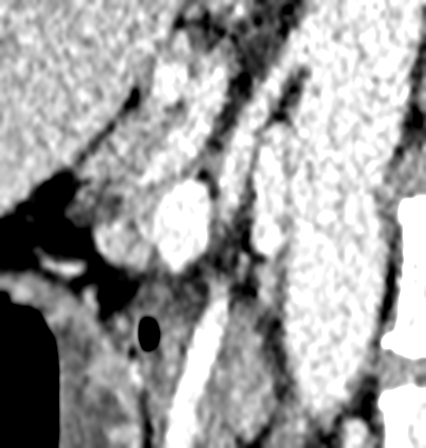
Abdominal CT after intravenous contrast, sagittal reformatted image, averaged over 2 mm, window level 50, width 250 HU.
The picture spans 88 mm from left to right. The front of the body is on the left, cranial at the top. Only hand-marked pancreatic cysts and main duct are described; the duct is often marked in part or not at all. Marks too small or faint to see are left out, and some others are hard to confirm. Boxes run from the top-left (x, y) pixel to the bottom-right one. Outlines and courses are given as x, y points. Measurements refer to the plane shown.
Description: Pancreatic cystic lesion, about 12 x 7 mm in this plane. Its attenuation is about 10 HU. The main duct crosses this plane, about 3 mm wide. Outline of the cyst: 114,193 121,197 122,211 112,222 82,230 75,228 67,219 68,206 82,202 93,195. Main duct at (131, 223).
Conclusion: Pancreatic cystic lesion. Main pancreatic duct up to about 3 mm in this view.